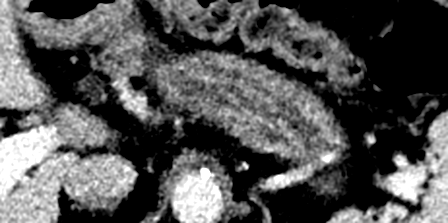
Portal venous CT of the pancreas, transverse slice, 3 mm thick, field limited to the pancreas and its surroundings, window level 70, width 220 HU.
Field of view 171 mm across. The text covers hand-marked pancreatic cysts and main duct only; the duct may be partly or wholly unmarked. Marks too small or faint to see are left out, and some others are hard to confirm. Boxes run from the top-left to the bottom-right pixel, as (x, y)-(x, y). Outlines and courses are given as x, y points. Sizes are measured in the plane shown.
This slice shows a cystic lesion in the pancreas, about 14 x 10 mm. Its attenuation is about 10 HU. The edge of the cyst runs through (88, 73) (97, 75) (105, 83) (106, 89) (103, 94) (102, 101) (99, 104) (90, 104) (86, 98) (82, 97) (73, 88) (74, 82).